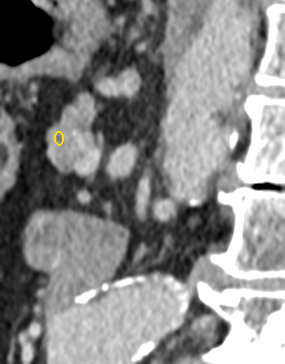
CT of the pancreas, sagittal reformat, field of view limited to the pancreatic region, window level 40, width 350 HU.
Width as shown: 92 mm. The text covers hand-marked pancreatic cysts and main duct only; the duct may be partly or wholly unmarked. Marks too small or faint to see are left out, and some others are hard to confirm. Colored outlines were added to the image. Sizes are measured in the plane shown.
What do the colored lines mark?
The yellow outline marks a pancreatic cyst. A cystic lesion is seen in the pancreas; it measures about 4 mm here.